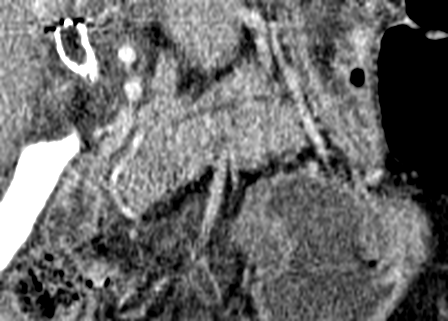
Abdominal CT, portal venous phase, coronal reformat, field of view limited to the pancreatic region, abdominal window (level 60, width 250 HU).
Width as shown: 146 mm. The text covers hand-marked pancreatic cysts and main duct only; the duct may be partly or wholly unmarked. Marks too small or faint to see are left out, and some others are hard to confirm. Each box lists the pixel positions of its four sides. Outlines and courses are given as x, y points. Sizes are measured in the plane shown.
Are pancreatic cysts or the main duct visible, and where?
This plane does not pass through a cyst. The main pancreatic duct can be followed for about 25 mm in one stretch, and one shorter segment is also cut; it is about 2 mm in diameter. The first duct segment runs through (175, 123) (199, 112) (215, 109) (240, 102). Second duct segment: (263, 99).